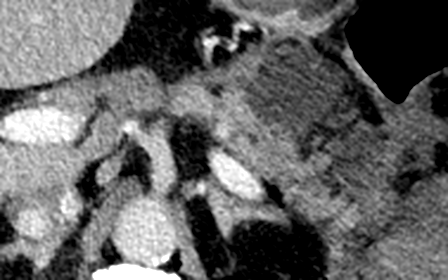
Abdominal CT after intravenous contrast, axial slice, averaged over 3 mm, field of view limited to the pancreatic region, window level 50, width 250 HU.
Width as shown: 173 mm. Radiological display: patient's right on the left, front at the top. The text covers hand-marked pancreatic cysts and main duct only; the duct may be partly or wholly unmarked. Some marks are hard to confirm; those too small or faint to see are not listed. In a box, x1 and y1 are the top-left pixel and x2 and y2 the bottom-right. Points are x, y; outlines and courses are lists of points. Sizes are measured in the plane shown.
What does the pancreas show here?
The main duct crosses this plane, about 4 mm in caliber. Main duct: (253, 139).